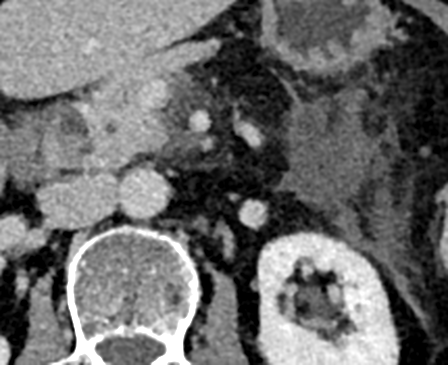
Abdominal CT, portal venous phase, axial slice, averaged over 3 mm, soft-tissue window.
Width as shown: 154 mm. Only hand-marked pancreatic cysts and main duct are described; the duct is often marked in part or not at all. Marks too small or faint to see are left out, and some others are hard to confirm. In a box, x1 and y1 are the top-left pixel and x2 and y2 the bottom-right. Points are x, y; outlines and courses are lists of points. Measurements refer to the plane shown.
Description: This slice does not pass through a cyst. The main pancreatic duct is cut across, about 4 mm in diameter. Main duct: (110, 128).
Summary: Main pancreatic duct up to about 4 mm in this view.